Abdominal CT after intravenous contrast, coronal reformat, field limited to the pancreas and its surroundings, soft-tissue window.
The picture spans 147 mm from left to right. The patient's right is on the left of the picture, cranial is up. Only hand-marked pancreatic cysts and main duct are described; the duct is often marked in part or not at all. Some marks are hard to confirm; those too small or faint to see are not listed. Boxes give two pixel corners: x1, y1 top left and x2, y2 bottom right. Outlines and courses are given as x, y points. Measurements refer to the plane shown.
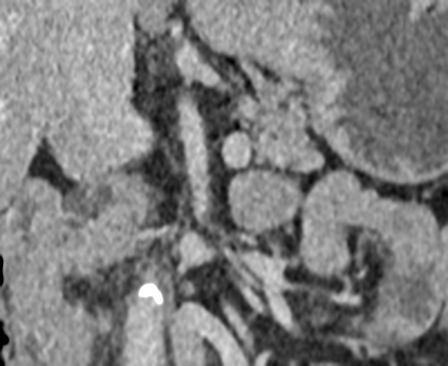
FINDINGS: Pancreatic cystic lesion, about 16 by 8 mm in this plane. It measures about 15 HU, against about 70 HU in the tissue around it. The main pancreatic duct is cut across, about 3 mm wide. The edge of the cyst runs through 103,188 107,188 109,190 111,197 106,204 98,209 97,216 95,218 83,220 67,208 65,203 67,198 88,198 94,202 97,197 97,190. Main duct at (282, 105).
Conclusion: Pancreatic cystic lesion, up to 16 mm. Main pancreatic duct up to about 3 mm in this view.